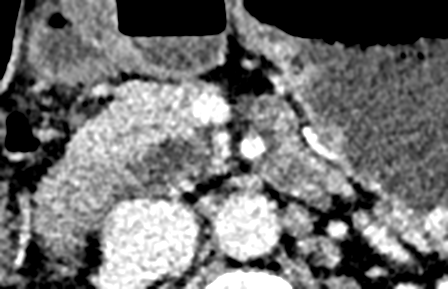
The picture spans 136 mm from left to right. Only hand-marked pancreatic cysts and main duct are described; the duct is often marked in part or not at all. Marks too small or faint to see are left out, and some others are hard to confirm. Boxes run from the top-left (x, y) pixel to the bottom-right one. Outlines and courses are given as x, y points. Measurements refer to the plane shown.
Contrast-enhanced CT of the pancreas, axial image, field limited to the pancreas and its surroundings, abdominal window (level 50, width 250 HU).
Description: A cystic lesion is seen in the pancreas; it measures about 23 by 12 mm here. Its attenuation is about 15 HU. The distance from it to the main pancreatic duct is about 6 mm. An 8 mm stretch of the main pancreatic duct lies in the plane, about 2 mm in diameter. Position of the cyst: (126, 137) to (200, 188). The main duct runs through 122,134 137,129.
Conclusion: Cystic lesion in the pancreas. Main duct up to about 2 mm wide where seen.